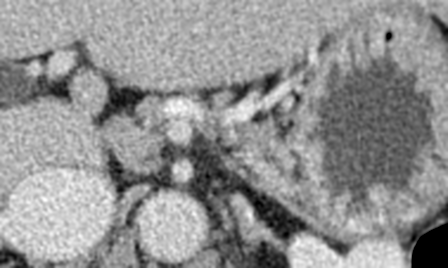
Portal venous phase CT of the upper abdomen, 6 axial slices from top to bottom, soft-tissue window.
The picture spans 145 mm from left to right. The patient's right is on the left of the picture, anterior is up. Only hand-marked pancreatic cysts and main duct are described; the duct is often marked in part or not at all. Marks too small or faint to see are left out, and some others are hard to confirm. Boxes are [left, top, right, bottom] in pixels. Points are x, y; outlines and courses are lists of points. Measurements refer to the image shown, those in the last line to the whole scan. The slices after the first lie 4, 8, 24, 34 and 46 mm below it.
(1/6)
No pancreatic cyst is seen on this slice. The main duct crosses this plane, about 3 mm wide. Main duct at (268, 159).
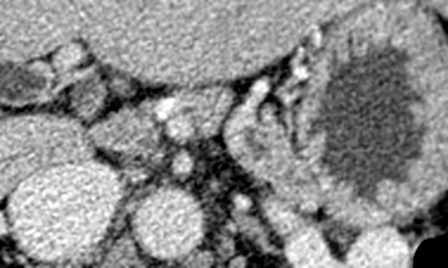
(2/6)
No pancreatic cyst is seen on this slice. The main duct is cut in two separate segments on this slice, about 3 mm wide. The first duct segment runs through 248,134 259,148. Second duct segment at (291, 178).
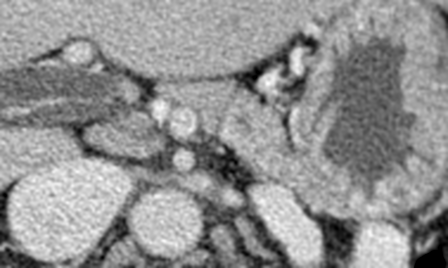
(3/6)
No pancreatic cyst is seen on this slice. The main duct crosses this plane, about 3 mm in diameter. Position of the main duct: (241, 120).
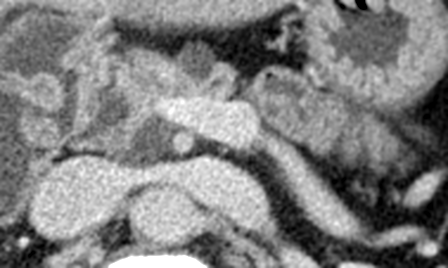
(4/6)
There are two pancreatic cystic lesions in view. They are listed from left to right on the picture. The first is about 15 x 10 mm. The second is about 14 x 12 mm. The main pancreatic duct is cut across, about 3 mm in diameter. First cyst at [132, 117, 174, 153]. Position of the second cyst: [178, 40, 214, 82]. Main duct: (217, 82).
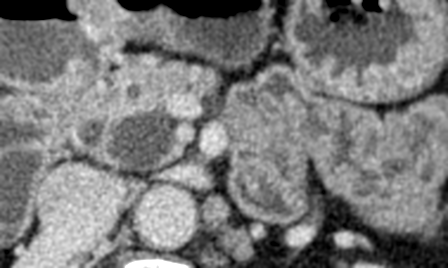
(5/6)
Pancreatic cystic lesion, about 24 x 18 mm in this plane. The main pancreatic duct is cut across, about 4 mm wide. Cyst at [107, 107, 173, 168]. Position of the main duct: (133, 91).
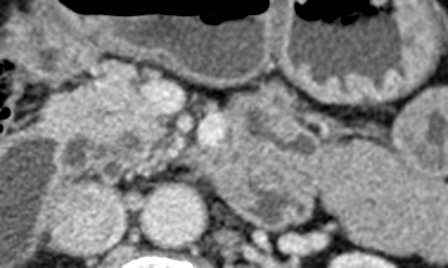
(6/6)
One pancreatic cystic lesion appears as two separate parts on this slice. From left to right on the picture: The first measures about 6 x 3 mm. The second is about 7 x 6 mm. The first and second lie within 3 mm of each other; together they span about 14 x 6 mm. Position of the first part: [99, 146, 115, 154]. Second part: [120, 132, 139, 149].
Conclusion: Two cystic lesions of the pancreas, the largest 34 mm. Main pancreatic duct up to about 4 mm.